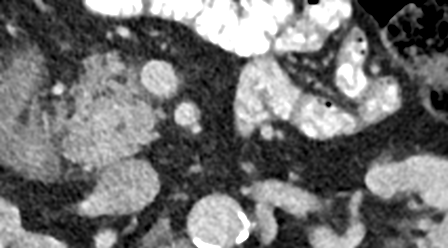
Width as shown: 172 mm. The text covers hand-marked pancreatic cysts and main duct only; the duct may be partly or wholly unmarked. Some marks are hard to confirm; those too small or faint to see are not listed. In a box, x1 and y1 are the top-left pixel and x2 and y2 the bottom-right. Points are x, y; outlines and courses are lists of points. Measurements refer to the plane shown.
Abdominal CT, portal venous phase, axial image, averaged over 3 mm, field limited to the pancreas and its surroundings, soft-tissue window.
The main duct crosses this plane, about 3 mm wide. Main duct at (121, 126).